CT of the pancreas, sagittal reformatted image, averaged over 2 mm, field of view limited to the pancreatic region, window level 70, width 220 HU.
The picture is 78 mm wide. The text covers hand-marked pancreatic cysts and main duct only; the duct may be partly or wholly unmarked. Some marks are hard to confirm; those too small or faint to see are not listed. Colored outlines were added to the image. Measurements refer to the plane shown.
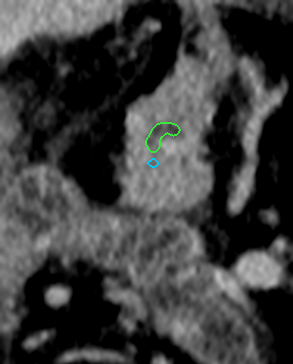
FINDINGS: The green outline marks a pancreatic cyst. The structure outlined in blue is the main pancreatic duct. Pancreatic cyst, about 10 by 4 mm in this plane.
Summary: Pancreatic cyst.